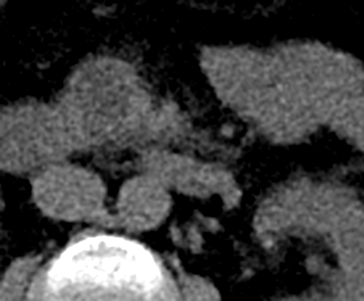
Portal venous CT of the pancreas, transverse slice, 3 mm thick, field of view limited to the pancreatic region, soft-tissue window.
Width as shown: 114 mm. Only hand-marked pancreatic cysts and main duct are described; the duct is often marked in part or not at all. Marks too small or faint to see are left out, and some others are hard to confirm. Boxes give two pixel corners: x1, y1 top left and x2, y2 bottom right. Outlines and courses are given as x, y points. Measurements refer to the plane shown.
{"cysts": "Pancreatic cystic lesion, about 20 by 16 mm in this plane.", "measurements": "It measures about 5 HU.", "position": "Cyst: x1=74 y1=67 x2=131 y2=122.", "impression": "Cystic lesion in the pancreas."}